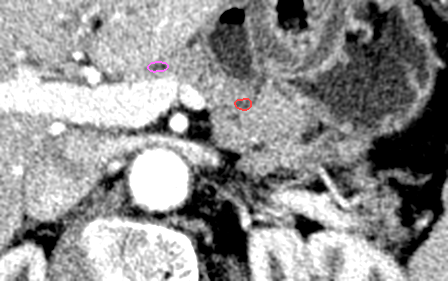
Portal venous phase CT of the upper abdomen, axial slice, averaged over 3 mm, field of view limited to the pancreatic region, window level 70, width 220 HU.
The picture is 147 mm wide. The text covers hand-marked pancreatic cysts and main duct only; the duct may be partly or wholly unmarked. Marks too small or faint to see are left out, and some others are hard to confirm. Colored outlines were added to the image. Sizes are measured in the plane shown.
The structure outlined in red is a cystic lesion of the pancreas. The pink outline marks the main pancreatic duct. There is a pancreatic cyst, measuring about 5 mm on this slice. The main pancreatic duct is cut across, about 3 mm in diameter.